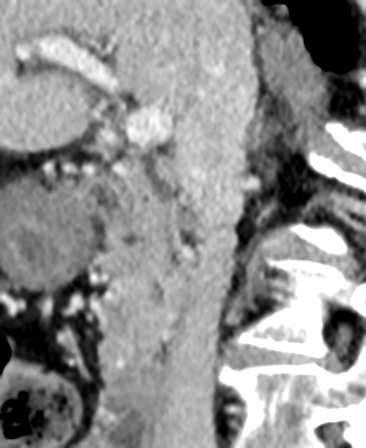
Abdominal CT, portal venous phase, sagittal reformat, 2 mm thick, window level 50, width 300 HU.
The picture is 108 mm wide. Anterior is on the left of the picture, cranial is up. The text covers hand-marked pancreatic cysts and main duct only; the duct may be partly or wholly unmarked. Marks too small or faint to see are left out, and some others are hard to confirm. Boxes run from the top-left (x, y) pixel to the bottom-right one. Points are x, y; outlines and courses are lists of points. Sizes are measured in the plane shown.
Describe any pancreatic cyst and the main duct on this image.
No pancreatic cyst is seen on this plane. The main duct crosses this plane, about 4 mm wide. Main duct: (158, 293).